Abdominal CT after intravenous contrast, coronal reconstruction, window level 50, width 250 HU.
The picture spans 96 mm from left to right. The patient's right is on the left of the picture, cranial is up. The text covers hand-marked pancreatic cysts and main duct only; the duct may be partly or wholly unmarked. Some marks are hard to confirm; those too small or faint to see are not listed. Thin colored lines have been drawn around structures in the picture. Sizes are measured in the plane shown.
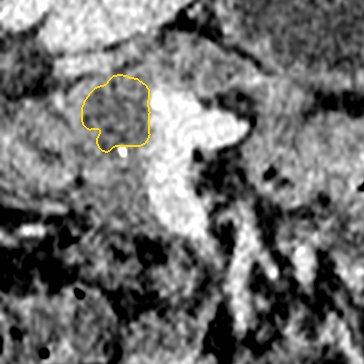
- Outlines: The yellow outline marks a pancreatic cyst.
- Cysts: Pancreatic cystic lesion, about 21 x 19 mm in this plane.
- Measurements: Its attenuation is about 35 HU.
- Impression: Pancreatic cystic lesion.